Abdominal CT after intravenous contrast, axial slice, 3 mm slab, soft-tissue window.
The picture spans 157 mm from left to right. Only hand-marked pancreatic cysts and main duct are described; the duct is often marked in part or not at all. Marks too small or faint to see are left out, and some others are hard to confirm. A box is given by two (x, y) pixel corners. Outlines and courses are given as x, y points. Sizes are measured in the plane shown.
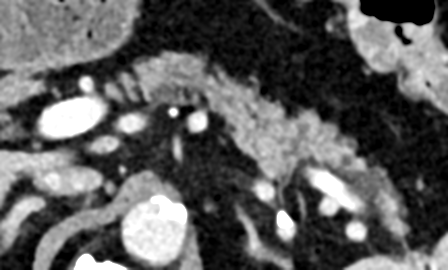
There is a pancreatic cystic lesion, measuring about 12 by 11 mm on this slice. Its attenuation is about 15 HU. The main pancreatic duct is cut across, about 2 mm in diameter. The edge of the cyst runs through (369, 169) (374, 169) (381, 175) (382, 183) (373, 198) (364, 200) (351, 191) (350, 182) (353, 175). Main duct at (228, 101).